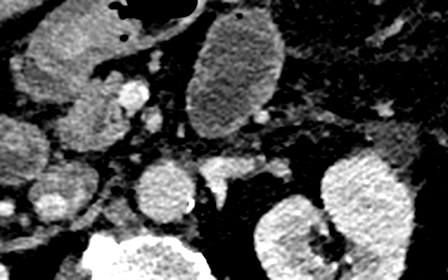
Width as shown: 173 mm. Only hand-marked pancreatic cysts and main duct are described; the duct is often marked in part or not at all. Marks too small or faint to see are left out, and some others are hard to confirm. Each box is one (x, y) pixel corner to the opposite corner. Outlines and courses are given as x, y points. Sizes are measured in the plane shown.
Abdominal CT after intravenous contrast, transverse slice, field of view limited to the pancreatic region, soft-tissue window.
- Cysts: This slice does not pass through a cyst.
- Main duct: The main duct is cut in two separate segments on this slice, 3 to 8 mm in caliber.
- Position: First duct segment at (106, 100). Position of the second duct segment: (99, 125).
- Impression: Main duct up to about 8 mm wide where seen.